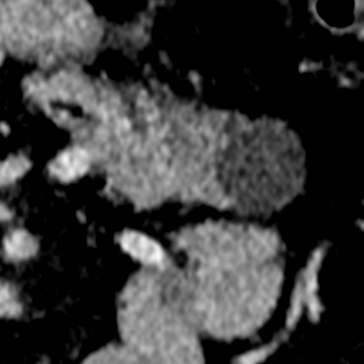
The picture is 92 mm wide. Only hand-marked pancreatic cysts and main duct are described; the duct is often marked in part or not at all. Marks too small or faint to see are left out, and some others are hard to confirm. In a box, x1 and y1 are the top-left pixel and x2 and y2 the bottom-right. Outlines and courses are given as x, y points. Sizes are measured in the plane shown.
CT of the pancreas, coronal reformatted image, field of view limited to the pancreatic region, abdominal window (level 60, width 250 HU).
Description: This plane shows two cystic lesions in the pancreas. They are listed from left to right on the picture. The first is about 6 by 4 mm. The second measures about 26 x 24 mm. The second measures about 0 HU. First cyst: x1=156 y1=101 x2=180 y2=116. Second cyst at x1=215 y1=126 x2=307 y2=216.
Summary: Two cystic lesions of the pancreas on this image.